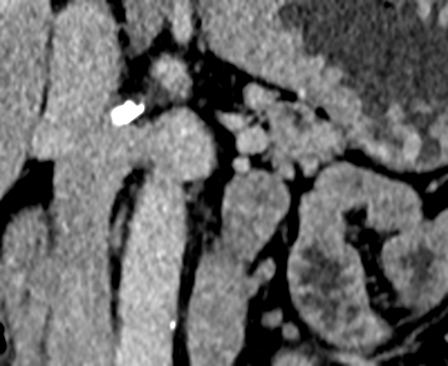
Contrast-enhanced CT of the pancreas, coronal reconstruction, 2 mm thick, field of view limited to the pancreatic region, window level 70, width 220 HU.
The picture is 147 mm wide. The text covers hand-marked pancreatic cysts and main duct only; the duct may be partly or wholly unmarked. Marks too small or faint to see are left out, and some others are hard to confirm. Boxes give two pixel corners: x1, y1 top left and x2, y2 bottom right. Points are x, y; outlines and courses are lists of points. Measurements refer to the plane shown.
This plane does not pass through a cyst. The main pancreatic duct runs in this plane for about 10 mm, about 3 mm in diameter. Course of the main duct: 291,111 300,126.